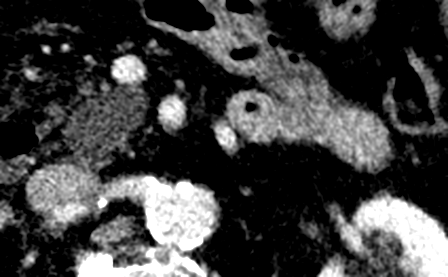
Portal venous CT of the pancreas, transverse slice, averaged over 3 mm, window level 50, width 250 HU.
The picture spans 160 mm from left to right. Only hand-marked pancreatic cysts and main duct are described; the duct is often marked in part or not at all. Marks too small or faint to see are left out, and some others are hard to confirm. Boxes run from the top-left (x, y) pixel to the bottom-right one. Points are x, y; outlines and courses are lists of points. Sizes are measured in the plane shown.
- Cysts: This slice shows a cyst in the pancreas, about 33 x 22 mm.
- Measurements: It measures about 5 HU.
- Position: The edge of the cyst runs through 120,87 130,87 142,91 146,101 146,109 143,120 133,133 126,137 122,143 111,152 109,158 106,161 100,163 90,161 74,150 66,141 64,128 69,115 81,104 94,98 102,92 111,89 117,89.
- Impression: 33 mm cyst in the pancreas.